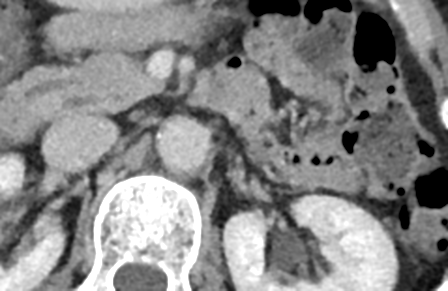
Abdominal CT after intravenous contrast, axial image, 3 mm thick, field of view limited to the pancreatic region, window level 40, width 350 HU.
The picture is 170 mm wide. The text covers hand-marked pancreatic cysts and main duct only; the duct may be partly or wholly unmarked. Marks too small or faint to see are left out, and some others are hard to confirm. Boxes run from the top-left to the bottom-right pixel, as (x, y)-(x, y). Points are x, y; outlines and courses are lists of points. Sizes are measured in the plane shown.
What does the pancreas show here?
No pancreatic cyst is seen on this slice. The main pancreatic duct runs in this plane for about 25 mm, about 4 mm in diameter. The main duct runs through (27, 97) (53, 84) (76, 80).